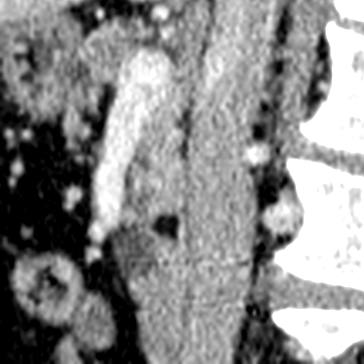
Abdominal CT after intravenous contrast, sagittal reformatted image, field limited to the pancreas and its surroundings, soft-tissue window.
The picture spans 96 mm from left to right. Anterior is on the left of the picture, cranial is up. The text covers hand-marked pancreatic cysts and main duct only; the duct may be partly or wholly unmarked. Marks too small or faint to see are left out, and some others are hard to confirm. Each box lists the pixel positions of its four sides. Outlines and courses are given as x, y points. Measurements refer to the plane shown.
On this image: This plane shows two cysts in the pancreas. From left to right on the picture: The first measures about 6 by 4 mm. The second is about 15 by 12 mm. The distance from the first to the main pancreatic duct is about 7 mm. The attenuation of the second is about 10 HU. The main duct crosses this plane, about 3 mm in caliber. Position of the first cyst: left=71, top=60, right=89, bottom=81. Position of the second cyst: left=114, top=226, right=157, bottom=281. Position of the main duct: (112, 50).
Summary: Two cystic lesions of the pancreas on this image. Main duct up to about 3 mm wide where seen.